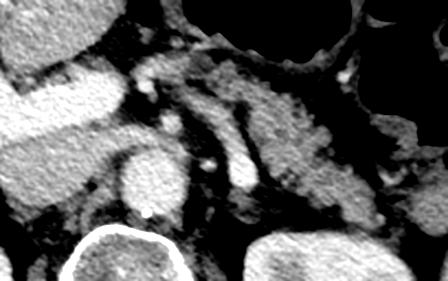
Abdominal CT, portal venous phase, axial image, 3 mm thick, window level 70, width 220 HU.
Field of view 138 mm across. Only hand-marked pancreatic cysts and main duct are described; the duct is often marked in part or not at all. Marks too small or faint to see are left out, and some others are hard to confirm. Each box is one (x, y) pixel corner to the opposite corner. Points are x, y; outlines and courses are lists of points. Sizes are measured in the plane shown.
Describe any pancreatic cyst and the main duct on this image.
This slice shows a cyst in the pancreas, about 7 by 6 mm. Its attenuation is about 10 HU. Cyst: (189, 57) to (207, 77).